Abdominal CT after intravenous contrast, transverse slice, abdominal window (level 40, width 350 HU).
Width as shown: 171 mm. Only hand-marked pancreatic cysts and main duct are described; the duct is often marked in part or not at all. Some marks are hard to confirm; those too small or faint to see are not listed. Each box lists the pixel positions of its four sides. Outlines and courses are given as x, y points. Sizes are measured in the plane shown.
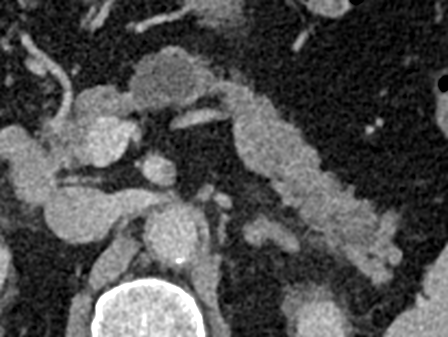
{"cysts": "Pancreatic cystic lesion, about 2.6 x 2.1 cm in this plane.", "measurements": "Its attenuation is about 5 HU.", "position": "Outline of the cyst: (173, 53) (177, 53) (183, 56) (192, 65) (193, 72) (196, 76) (196, 90) (187, 100) (184, 101) (171, 102) (154, 108) (147, 108) (141, 105) (134, 99) (132, 91) (132, 82) (137, 73) (140, 63) (148, 56) (170, 55).", "impression": "Cystic lesion in the pancreas."}